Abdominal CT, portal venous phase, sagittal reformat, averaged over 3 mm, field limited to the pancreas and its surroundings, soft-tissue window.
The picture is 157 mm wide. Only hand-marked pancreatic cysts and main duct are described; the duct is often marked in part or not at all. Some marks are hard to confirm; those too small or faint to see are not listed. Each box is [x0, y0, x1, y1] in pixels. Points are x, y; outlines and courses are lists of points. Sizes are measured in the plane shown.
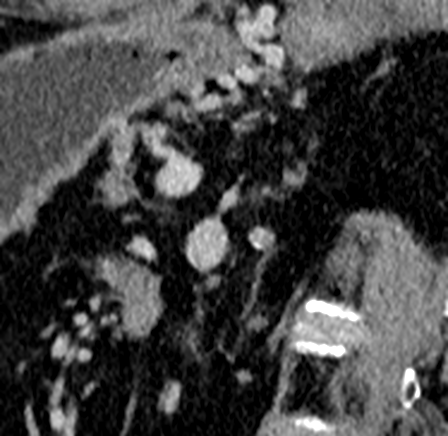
- Cysts: Pancreatic cyst, about 4 mm in this plane.
- Position: Position of the cyst: (163, 211).
- Impression: Pancreatic cyst.